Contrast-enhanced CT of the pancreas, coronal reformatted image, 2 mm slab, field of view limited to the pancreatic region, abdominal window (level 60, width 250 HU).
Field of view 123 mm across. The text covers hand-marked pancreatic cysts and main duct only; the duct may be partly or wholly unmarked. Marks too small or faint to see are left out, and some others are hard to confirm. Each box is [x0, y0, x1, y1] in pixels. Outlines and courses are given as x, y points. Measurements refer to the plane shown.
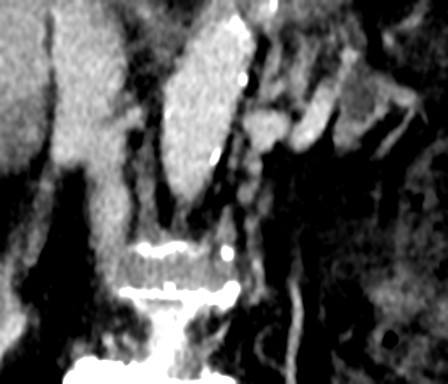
On this image: A cyst is seen in the pancreas; it measures about 17 by 11 mm here. Its attenuation is about 5 HU. Outline of the cyst: 360,60 367,63 374,71 377,88 377,102 373,111 363,122 351,119 348,116 339,97 345,80.
IMPRESSION: Pancreatic cyst, up to 17 mm.